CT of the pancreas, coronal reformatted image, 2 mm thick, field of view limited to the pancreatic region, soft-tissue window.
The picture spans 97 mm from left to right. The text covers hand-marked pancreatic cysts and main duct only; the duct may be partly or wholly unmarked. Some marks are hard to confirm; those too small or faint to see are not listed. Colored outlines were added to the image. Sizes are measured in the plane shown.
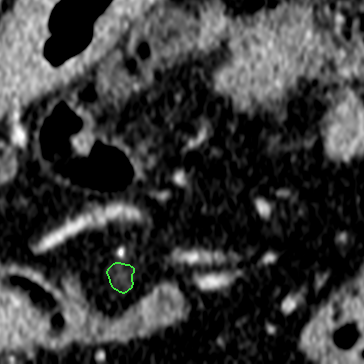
Description: The green outline marks a pancreatic cyst. Pancreatic cyst, about 8 x 6 mm in this plane.
Summary: Cyst in the pancreas.